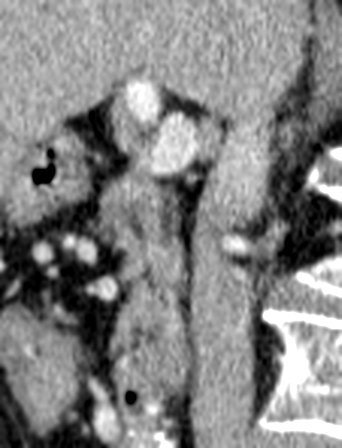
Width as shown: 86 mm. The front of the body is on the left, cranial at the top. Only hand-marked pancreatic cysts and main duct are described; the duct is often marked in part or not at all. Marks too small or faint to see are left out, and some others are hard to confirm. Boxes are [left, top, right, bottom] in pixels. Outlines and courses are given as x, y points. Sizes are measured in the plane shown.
Abdominal CT, portal venous phase, sagittal reformatted image, 2 mm thick, field of view limited to the pancreatic region, abdominal window (level 50, width 300 HU).
This plane does not pass through a cyst. The main pancreatic duct is cut across, about 4 mm in caliber. Position of the main duct: (131, 218).